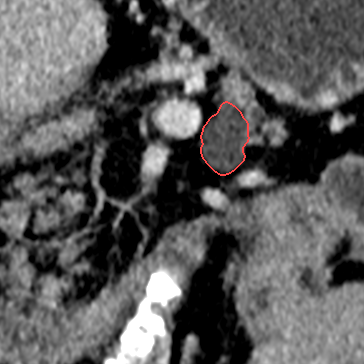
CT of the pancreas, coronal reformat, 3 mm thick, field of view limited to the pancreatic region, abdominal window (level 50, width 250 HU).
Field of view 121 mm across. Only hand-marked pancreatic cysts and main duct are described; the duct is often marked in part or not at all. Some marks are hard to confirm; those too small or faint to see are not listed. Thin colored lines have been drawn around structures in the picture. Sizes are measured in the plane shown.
On this image: The structure outlined in red is a cystic lesion of the pancreas. There is a pancreatic cystic lesion, measuring about 2.4 x 1.5 cm on this plane. It measures about 5 HU.
Conclusion: 24 mm cystic lesion in the pancreas.